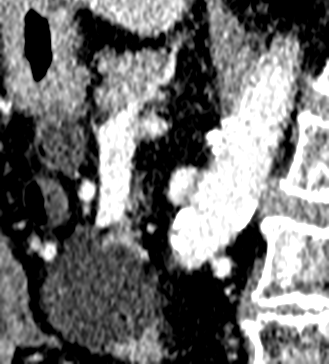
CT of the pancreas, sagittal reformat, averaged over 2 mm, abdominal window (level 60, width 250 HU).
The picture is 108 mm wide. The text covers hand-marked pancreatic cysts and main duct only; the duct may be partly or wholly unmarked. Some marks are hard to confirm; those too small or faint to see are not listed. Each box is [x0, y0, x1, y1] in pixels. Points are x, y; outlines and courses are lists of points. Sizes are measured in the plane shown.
- Cysts: This plane shows a cystic lesion in the pancreas, about 44 x 36 mm.
- Measurements: Its attenuation is about 5 HU.
- Position: The edge of the cyst runs through 81,225 91,228 103,245 127,248 144,262 145,271 156,279 157,289 164,298 159,309 163,320 161,323 147,324 139,338 111,343 104,347 86,346 80,342 71,341 50,324 39,293 47,274 45,262 62,248.
- Impression: 44 mm cystic lesion in the pancreas.